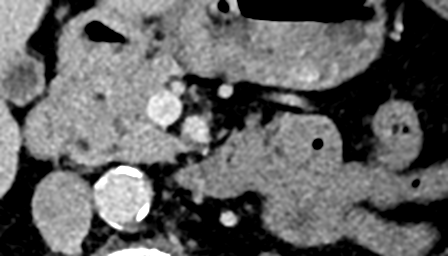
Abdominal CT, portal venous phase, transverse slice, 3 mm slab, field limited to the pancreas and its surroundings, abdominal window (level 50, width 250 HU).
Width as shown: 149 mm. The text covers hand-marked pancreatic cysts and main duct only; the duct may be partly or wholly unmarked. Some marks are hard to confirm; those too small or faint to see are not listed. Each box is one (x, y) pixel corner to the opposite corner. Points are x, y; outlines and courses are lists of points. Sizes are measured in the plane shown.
This slice does not pass through a cyst. The main pancreatic duct meets this plane in two places, about 4 mm wide. First duct segment: (120, 128). Position of the second duct segment: (114, 147).